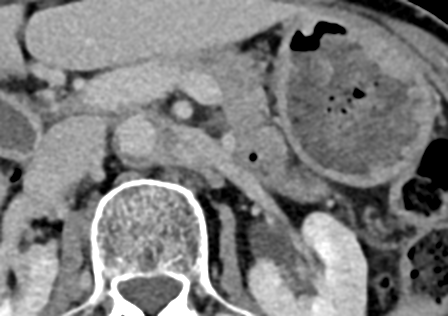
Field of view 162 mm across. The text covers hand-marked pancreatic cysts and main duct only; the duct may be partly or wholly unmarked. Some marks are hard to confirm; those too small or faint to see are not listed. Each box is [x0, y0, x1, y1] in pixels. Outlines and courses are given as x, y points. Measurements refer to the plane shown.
Contrast-enhanced CT of the pancreas, axial slice, 3 mm slab, field of view limited to the pancreatic region, abdominal window (level 50, width 300 HU).
This slice does not pass through a cyst. The main pancreatic duct is cut across, about 2 mm in caliber. Position of the main duct: (204, 60).